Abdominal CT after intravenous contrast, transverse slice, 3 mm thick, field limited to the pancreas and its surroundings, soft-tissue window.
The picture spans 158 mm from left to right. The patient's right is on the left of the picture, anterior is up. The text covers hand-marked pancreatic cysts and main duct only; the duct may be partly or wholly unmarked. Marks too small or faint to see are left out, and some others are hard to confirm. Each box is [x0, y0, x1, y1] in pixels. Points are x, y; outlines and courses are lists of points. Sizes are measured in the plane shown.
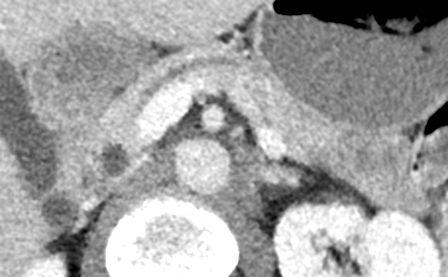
This slice does not pass through a cyst. The longest visible stretch of the main duct spans about 35 mm, with one further segment on this slice; it is about 3 mm in caliber. First duct segment: (142, 102). The second duct segment runs through 147,92 167,77 187,66 211,60 235,63.